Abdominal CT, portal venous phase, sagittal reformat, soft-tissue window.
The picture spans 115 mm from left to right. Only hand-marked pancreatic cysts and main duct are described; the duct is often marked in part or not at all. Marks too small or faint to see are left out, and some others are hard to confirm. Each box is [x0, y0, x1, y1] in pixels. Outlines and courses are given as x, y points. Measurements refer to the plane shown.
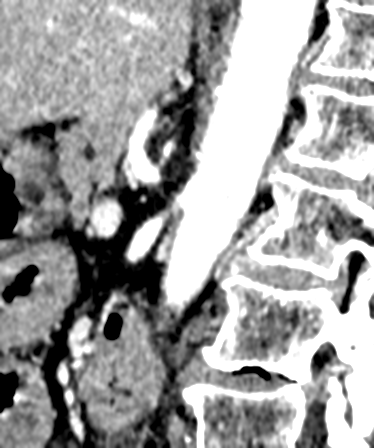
Description: This plane does not pass through a cyst. The main duct crosses this plane, about 3 mm wide. Main duct: (88, 152).
Summary: Main duct up to about 3 mm wide where seen.